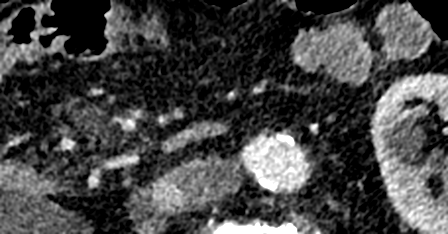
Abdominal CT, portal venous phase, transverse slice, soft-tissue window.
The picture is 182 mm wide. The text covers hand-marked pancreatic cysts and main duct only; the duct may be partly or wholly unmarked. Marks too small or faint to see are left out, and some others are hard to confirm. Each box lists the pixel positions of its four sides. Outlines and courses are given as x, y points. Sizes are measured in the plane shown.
Description: This slice shows a cyst in the pancreas, about 15 x 10 mm. The edge of the cyst runs through (77, 107) (97, 108) (101, 112) (104, 122) (106, 124) (104, 130) (99, 134) (91, 134) (87, 132) (83, 127) (78, 125) (73, 119) (73, 110).
IMPRESSION: Cyst in the pancreas.